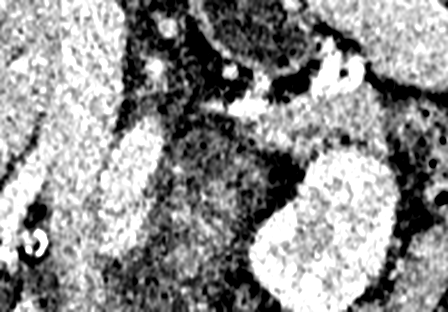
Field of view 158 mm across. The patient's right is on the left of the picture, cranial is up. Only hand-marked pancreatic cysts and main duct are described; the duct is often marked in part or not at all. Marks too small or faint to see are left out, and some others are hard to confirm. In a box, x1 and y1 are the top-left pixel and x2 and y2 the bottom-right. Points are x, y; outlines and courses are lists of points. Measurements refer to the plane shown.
Contrast-enhanced CT of the pancreas, coronal reformatted image, window level 70, width 220 HU.
On this image: No pancreatic cyst is seen on this plane. The main pancreatic duct meets this plane in two places, about 3 mm in caliber. First duct segment: (294, 132). Position of the second duct segment: (310, 129).
Conclusion: Main duct up to about 3 mm wide where seen.